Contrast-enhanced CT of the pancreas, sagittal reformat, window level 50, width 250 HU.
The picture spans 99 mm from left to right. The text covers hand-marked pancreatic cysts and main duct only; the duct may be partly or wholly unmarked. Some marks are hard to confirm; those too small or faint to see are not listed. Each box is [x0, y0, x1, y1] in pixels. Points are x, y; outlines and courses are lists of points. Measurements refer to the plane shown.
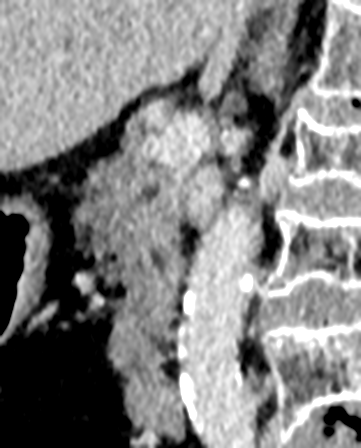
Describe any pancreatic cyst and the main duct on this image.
A cystic lesion is seen in the pancreas; it measures about 7 by 4 mm here. The main duct crosses this plane, about 3 mm in caliber. Position of the cyst: [138, 183, 159, 203]. Main duct: (157, 260).